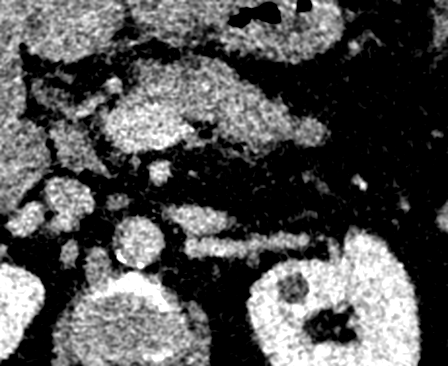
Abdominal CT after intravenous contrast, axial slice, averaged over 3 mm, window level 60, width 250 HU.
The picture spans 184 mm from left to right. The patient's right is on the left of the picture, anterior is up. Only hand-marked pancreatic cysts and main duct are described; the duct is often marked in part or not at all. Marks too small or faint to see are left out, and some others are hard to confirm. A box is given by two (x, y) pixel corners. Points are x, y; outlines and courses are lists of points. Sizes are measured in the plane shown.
FINDINGS: A cyst is seen in the pancreas; it measures about 9 by 7 mm here. Its attenuation is about 10 HU. The edge of the cyst runs through (183, 58) (196, 58) (198, 60) (197, 68) (190, 72) (182, 71) (178, 63) (179, 60).
Summary: Pancreatic cyst, up to 9 mm.